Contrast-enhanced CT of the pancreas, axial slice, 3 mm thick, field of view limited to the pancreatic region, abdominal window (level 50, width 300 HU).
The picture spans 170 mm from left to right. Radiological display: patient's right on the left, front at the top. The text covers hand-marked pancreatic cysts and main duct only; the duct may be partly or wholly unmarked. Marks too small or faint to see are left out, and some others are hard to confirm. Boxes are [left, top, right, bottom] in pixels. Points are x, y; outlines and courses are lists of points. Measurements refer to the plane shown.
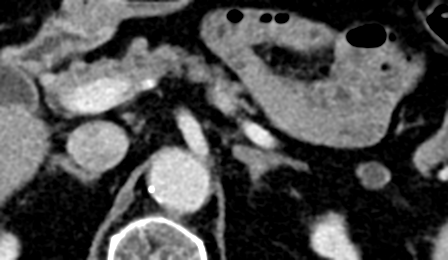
Description: This slice shows a cystic lesion in the pancreas, about 10 by 8 mm. Its attenuation is about 10 HU. Cyst: [363, 163, 383, 187].
Conclusion: Pancreatic cystic lesion.